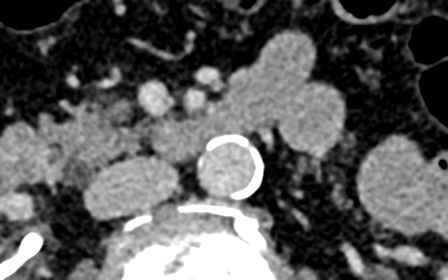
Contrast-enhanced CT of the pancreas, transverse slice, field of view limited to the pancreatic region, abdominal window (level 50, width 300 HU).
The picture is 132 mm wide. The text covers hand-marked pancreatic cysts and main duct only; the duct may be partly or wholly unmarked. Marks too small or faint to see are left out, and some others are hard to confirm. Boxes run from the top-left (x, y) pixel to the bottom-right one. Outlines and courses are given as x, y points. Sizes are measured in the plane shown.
FINDINGS: There is a pancreatic cystic lesion, measuring about 10 x 8 mm on this slice. It measures about 10 HU. Cyst at (61, 161) to (90, 186).
Conclusion: 10 mm cystic lesion in the pancreas.